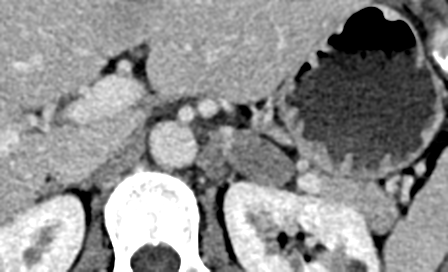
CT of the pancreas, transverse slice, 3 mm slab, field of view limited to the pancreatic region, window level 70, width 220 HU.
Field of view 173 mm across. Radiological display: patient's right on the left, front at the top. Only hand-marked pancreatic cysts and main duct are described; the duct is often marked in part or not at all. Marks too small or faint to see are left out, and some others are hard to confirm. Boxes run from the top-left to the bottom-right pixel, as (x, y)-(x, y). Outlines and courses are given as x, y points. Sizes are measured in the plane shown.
This slice does not pass through a cyst. The main pancreatic duct is cut across, about 14 mm in caliber. Main duct: (258, 160).